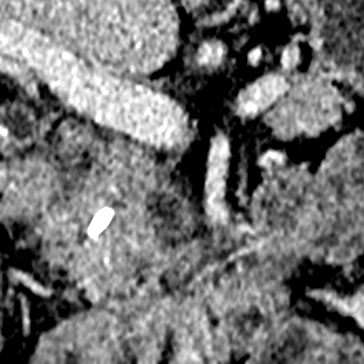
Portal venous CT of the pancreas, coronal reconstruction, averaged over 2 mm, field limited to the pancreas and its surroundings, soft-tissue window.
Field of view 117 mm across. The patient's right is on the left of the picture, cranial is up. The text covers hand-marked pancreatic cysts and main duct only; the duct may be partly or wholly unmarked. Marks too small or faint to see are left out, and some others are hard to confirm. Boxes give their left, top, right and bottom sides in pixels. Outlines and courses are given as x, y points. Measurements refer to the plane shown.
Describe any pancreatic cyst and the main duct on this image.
Pancreatic cystic lesion, about 1.3 x 1.0 cm in this plane. It measures about 5 HU. Cyst: left=146, top=192, right=178, bottom=227.